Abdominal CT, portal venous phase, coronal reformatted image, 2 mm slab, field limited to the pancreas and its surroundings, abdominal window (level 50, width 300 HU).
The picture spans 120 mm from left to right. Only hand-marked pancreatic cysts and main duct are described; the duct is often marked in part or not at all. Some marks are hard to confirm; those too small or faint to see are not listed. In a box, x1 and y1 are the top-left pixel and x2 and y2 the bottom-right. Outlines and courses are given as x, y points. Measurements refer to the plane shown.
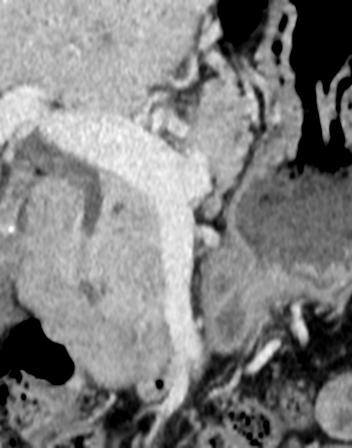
{"cysts": "No pancreatic cyst is seen on this plane.", "main duct": "The main pancreatic duct meets this plane in three places, about 3 mm in caliber.", "position": "The first duct segment runs through 94,301 102,286. Second duct segment: (116, 210). Position of the third duct segment: (237, 135).", "impression": "Main duct up to about 3 mm wide where seen."}